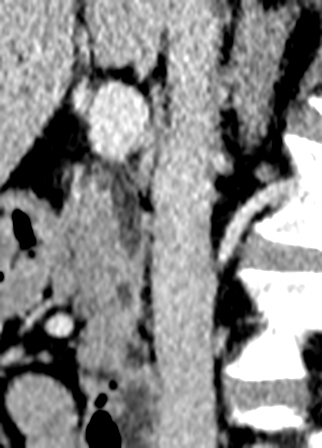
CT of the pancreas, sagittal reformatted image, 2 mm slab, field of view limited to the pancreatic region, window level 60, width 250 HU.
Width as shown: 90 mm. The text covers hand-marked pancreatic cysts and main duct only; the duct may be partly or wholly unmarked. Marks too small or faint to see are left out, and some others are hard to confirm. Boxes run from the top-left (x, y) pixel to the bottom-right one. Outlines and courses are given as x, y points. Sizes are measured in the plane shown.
This plane does not pass through a cyst. The main pancreatic duct is cut across, about 4 mm wide. Main duct: (123, 291).